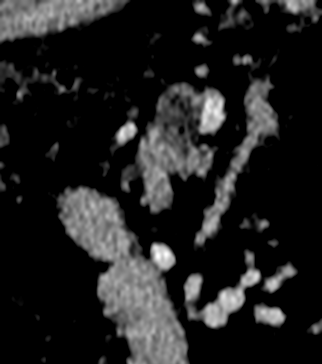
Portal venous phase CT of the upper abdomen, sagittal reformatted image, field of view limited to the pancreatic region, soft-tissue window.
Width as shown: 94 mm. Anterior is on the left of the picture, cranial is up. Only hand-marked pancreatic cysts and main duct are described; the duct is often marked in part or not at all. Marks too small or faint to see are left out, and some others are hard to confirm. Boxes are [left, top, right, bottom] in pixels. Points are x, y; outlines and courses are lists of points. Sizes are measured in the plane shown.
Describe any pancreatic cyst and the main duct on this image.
A cyst is seen in the pancreas; it measures about 15 x 12 mm here. It measures about 0 HU. The edge of the cyst runs through 178,91 183,92 189,97 190,107 198,117 196,124 182,140 176,138 174,130 163,133 157,127 157,124 163,117 172,98.